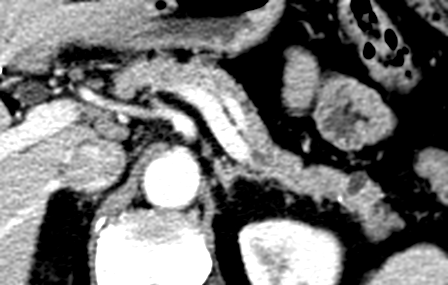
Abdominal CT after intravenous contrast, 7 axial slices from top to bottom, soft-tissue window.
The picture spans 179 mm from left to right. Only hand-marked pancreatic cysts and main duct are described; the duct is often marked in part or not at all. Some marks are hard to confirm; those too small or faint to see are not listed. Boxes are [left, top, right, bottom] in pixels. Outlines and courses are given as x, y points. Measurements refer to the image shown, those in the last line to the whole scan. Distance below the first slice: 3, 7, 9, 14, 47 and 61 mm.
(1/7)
This slice shows a cyst in the pancreas, about 11 by 6 mm. Its attenuation is about 5 HU. The main duct crosses this plane, about 2 mm wide. Cyst: [348, 171, 367, 193]. Main duct at (201, 75).
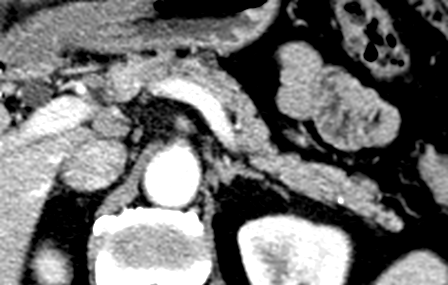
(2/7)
This slice shows three cysts in the pancreas. They are listed from left to right on the picture. The first is about 4 mm. The second measures about 6 by 5 mm. The third measures about 5 mm. The main pancreatic duct is cut across, about 2 mm in caliber. First cyst: (174, 60). Second cyst at [199, 52, 211, 66]. Third cyst at [352, 174, 362, 183]. Main duct at (217, 81).
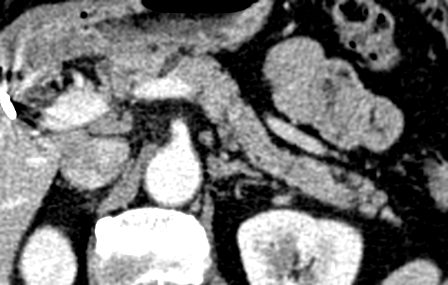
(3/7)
This slice shows a cyst in the pancreas, about 9 by 6 mm. The main pancreatic duct meets this plane in two places, about 3 mm in diameter. Cyst: [164, 52, 180, 72]. First duct segment: (130, 72). Position of the second duct segment: (232, 100).
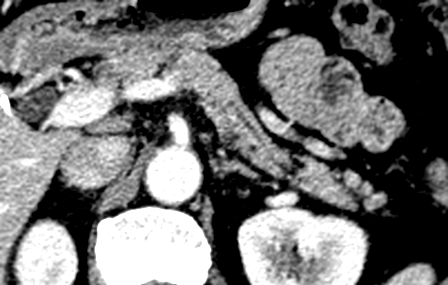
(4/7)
There are two pancreatic cysts in view. From left to right on the picture: The first is about 4 mm. The second is about 3 mm. The main duct is cut in two separate segments on this slice, about 3 mm in diameter. Position of the first cyst: (172, 59). Position of the second cyst: (252, 147). First duct segment at (109, 74). Course of the second duct segment: 231,104 245,121 258,138.
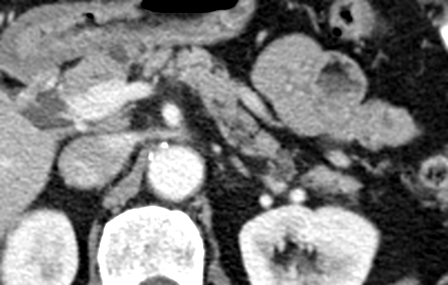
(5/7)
This slice shows a cyst in the pancreas, about 8 x 6 mm. It measures about 15 HU, against about 65 HU in the tissue around it. The main pancreatic duct is cut across, about 2 mm wide. Cyst at [109, 45, 126, 61]. Main duct: (95, 75).
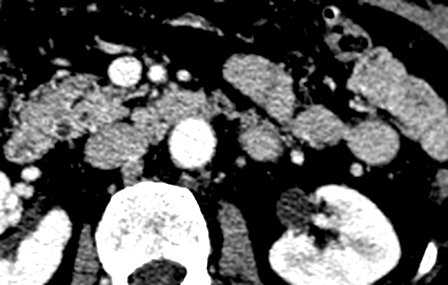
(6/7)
This slice does not pass through a cyst. The main pancreatic duct is cut across, about 3 mm wide. Main duct at (84, 115).
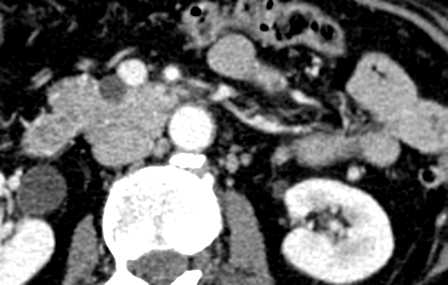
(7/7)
Pancreatic cyst, about 12 x 11 mm in this plane. Its attenuation is about 10 HU. Cyst: [99, 76, 126, 103].
Impression: Six pancreatic cysts; the largest measures up to 15 mm. The main duct measures up to about 3 mm.